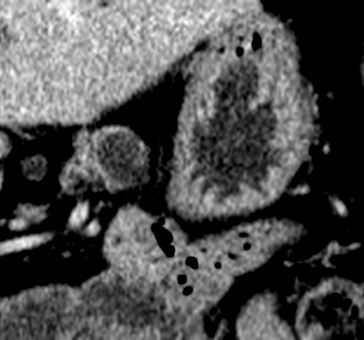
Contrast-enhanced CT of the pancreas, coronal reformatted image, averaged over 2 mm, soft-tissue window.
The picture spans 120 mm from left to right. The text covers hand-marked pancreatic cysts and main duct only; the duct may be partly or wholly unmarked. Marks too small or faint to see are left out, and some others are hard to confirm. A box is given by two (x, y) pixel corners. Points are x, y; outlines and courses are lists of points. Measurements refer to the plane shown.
This plane shows a cystic lesion in the pancreas, about 1.7 x 1.4 cm. Its attenuation is about 10 HU. Cyst at (94, 134)-(143, 180).